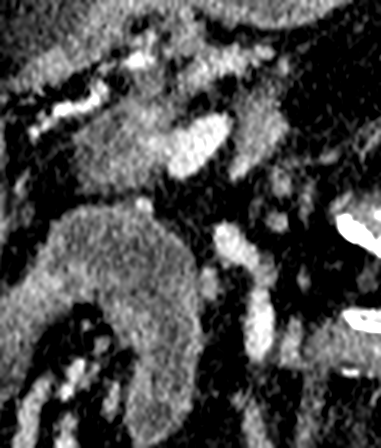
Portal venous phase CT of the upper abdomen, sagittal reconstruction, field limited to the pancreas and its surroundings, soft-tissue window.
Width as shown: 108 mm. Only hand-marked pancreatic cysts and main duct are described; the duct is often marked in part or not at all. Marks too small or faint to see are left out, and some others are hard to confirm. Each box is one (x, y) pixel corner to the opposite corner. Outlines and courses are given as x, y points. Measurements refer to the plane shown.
This plane shows a cystic lesion in the pancreas, about 1.6 x 1.0 cm. It measures about 25 HU. The edge of the cyst runs through 106,131 113,132 119,141 129,146 128,152 118,155 105,169 84,167 75,157 77,148 86,140.